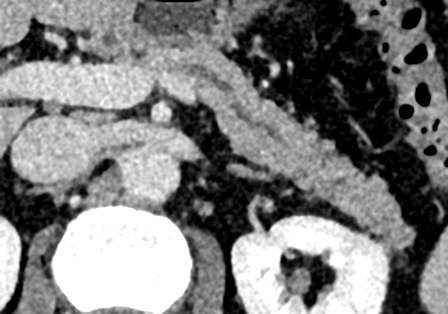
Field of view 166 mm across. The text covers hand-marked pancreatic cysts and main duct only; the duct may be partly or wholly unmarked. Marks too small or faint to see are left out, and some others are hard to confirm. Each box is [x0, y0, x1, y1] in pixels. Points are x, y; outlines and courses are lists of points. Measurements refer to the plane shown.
Abdominal CT after intravenous contrast, axial slice, abdominal window (level 50, width 300 HU).
The main duct is cut in five separate segments on this slice, 2 to 4 mm in diameter. Course of the first duct segment: 193,69 215,80 227,88. Course of the second duct segment: 237,108 247,120. Position of the third duct segment: (257, 124). Course of the fourth duct segment: 267,128 278,138. Fifth duct segment at (339, 181).